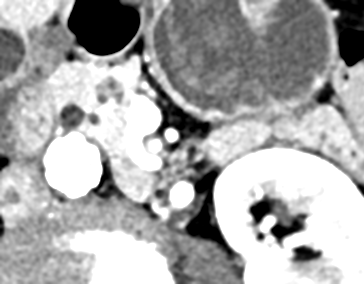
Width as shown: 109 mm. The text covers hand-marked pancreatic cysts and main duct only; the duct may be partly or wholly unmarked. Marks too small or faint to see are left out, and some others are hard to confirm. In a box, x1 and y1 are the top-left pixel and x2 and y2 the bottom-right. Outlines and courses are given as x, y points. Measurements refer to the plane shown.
Portal venous CT of the pancreas, transverse slice, 3 mm slab, window level 60, width 250 HU.
This slice shows a cyst in the pancreas, about 9 mm. Its attenuation is about 105 HU. The edge of the cyst runs through 108,77 114,78 120,83 122,91 120,102 109,99 104,103 100,103 96,98 95,87.